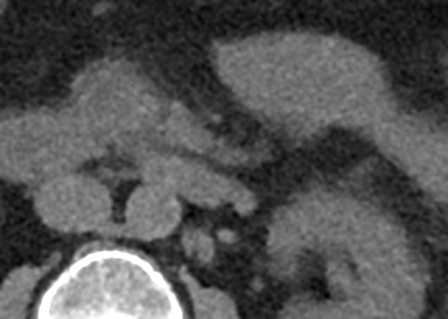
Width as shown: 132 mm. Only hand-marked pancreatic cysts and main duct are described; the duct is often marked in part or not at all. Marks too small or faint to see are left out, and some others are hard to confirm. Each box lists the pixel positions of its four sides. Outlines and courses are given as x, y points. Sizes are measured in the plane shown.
Portal venous phase CT of the upper abdomen, axial image, 3 mm slab, abdominal window (level 40, width 350 HU).
- Cysts: There is a pancreatic cystic lesion, measuring about 1.3 x 1.1 cm on this slice.
- Position: The edge of the cyst runs through (113, 74) (119, 79) (120, 100) (113, 105) (105, 106) (101, 109) (94, 108) (89, 102) (89, 93) (79, 92) (79, 85) (90, 75) (108, 76).
- Impression: Cystic lesion in the pancreas.